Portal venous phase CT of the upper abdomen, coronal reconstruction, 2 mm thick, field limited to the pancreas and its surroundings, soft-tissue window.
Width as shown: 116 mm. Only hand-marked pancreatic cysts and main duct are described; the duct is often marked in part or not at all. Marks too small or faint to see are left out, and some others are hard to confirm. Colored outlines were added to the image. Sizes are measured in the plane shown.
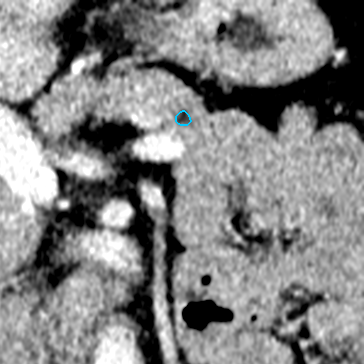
On this image: The blue outline marks a pancreatic cyst. Pancreatic cyst, about 4 mm in this plane.
Impression: Pancreatic cyst.